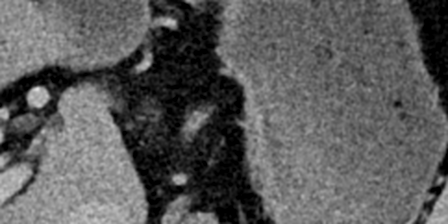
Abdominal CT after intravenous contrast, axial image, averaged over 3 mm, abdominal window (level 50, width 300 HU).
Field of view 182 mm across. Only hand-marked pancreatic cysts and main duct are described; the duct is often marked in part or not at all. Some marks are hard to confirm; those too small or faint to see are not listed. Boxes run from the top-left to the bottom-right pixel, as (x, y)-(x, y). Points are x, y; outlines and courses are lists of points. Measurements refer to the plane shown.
{"cysts": "There is a pancreatic cystic lesion, measuring about 7 x 6 mm on this slice.", "position": "Position of the cyst: (143, 99)-(155, 114).", "impression": "Cystic lesion in the pancreas."}